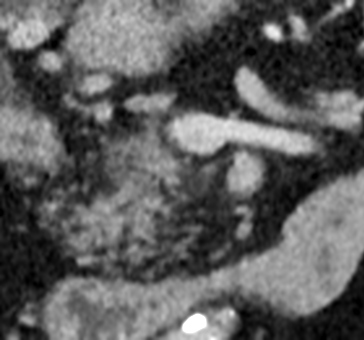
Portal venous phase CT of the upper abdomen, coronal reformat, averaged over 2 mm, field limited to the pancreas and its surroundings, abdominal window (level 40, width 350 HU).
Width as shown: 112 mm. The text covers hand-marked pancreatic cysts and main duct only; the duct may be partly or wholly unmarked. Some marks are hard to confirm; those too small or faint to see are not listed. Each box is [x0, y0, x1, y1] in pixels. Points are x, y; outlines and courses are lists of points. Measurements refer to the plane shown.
FINDINGS: This plane shows a cyst in the pancreas, about 10 x 8 mm. It measures about -75 HU. Cyst: [89, 170, 117, 195].
Conclusion: Pancreatic cyst, up to 10 mm.